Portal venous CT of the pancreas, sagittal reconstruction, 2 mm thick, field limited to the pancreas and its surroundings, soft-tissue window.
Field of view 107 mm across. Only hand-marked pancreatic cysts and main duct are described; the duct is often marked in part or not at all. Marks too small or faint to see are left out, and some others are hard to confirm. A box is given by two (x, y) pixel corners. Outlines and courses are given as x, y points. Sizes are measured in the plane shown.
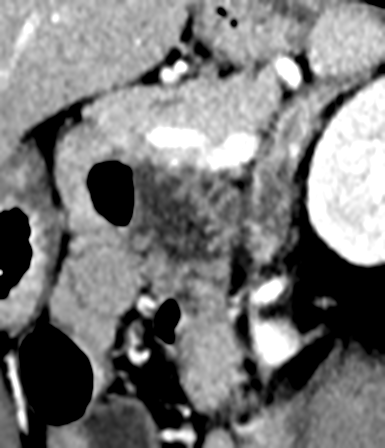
- Cysts: No pancreatic cyst is seen on this plane.
- Main duct: A 10 mm stretch of the main pancreatic duct lies in the plane, about 2 mm in caliber.
- Position: The main duct runs through (156, 105) (176, 100).
- Impression: Main pancreatic duct up to about 2 mm in this view.